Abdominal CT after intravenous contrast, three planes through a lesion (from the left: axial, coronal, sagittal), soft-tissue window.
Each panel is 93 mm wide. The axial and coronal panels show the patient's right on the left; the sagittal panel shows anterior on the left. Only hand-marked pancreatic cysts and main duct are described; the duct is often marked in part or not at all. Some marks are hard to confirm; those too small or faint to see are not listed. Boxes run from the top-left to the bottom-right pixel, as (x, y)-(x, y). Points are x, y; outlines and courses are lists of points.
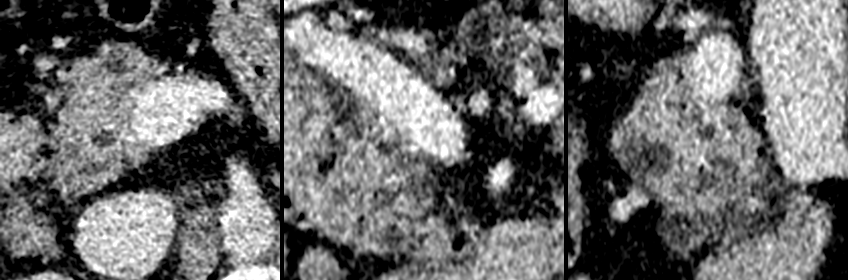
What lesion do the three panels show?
Pancreatic cyst, seen in three planes. Dimensions on these planes: 7 (transverse) x 6 (AP) x 6 (craniocaudal) mm. Four further cysts are also in view. Cyst on the axial panel at (94, 130)-(115, 146). Position of the cyst on the coronal panel: (378, 141)-(399, 157). Cyst on the sagittal panel: (698, 123)-(714, 141).